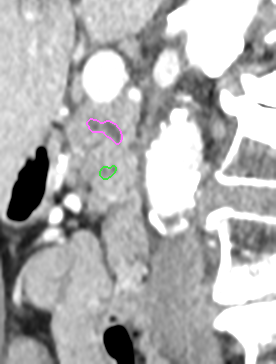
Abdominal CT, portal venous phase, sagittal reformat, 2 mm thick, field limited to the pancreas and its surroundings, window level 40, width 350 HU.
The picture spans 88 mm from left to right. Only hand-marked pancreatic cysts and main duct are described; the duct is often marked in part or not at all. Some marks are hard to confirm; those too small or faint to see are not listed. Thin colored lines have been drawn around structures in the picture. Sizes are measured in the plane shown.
- Outlines: The green outline marks a pancreatic cyst. The structure outlined in pink is the main pancreatic duct.
- Cysts: This plane shows a cyst in the pancreas, about 5 mm.
- Main duct: A 12 mm stretch of the main pancreatic duct lies in the plane, about 4 mm in caliber.
- Impression: Pancreatic cyst. Main duct up to about 4 mm wide where seen.